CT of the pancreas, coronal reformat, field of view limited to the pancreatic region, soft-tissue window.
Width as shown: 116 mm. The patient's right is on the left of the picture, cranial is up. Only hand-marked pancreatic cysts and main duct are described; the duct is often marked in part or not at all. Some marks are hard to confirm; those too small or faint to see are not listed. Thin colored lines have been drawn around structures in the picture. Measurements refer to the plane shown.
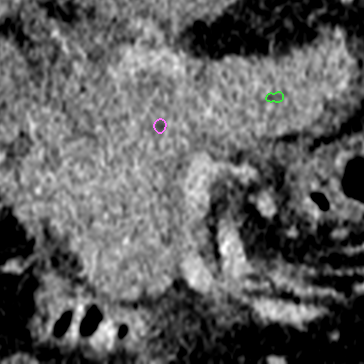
On this image: The structure outlined in pink is a cystic lesion of the pancreas. The green outline marks the main pancreatic duct. Pancreatic cyst, about 4 mm in this plane. The main pancreatic duct is cut across, about 2 mm wide.
Summary: 4 mm cyst in the pancreas. Main pancreatic duct up to about 2 mm in this view.